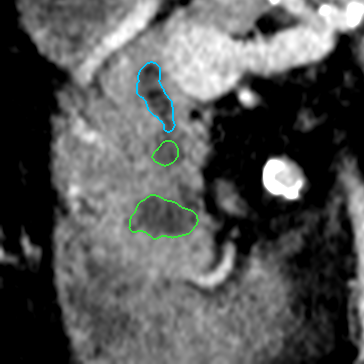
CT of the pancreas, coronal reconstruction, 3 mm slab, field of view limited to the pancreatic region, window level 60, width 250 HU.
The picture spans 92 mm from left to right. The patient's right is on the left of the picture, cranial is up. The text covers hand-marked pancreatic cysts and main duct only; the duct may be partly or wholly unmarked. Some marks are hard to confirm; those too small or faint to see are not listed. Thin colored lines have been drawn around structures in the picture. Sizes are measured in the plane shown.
Description: The green outlines mark pancreatic cysts. The blue outline marks the main pancreatic duct. There are two pancreatic cysts in view. They are listed from left to right, the upper first where one lies above another. The first is about 6 x 5 mm. The second is about 17 by 11 mm. The distance from the first to the main pancreatic duct is about 3 mm. The attenuation of the second is about 10 HU. The main pancreatic duct runs in this plane for about 20 mm, about 5 mm wide.
Summary: Two cystic lesions of the pancreas on this image. Main duct up to about 5 mm wide where seen.